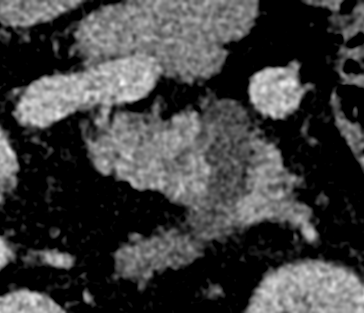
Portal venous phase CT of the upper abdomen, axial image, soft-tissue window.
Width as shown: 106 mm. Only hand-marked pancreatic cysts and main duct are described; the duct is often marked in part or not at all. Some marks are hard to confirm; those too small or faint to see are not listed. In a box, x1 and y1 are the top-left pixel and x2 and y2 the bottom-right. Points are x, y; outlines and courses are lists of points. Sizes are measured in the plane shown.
FINDINGS: This slice shows a cystic lesion in the pancreas, about 4.2 x 1.6 cm. It measures about 10 HU. Outline of the cyst: 207,99 229,99 244,110 251,120 252,145 256,152 256,162 247,177 247,192 231,209 220,232 201,238 196,234 191,223 195,210 203,203 202,192 210,172 204,154 213,132 202,118 202,106.
Impression: Pancreatic cystic lesion.